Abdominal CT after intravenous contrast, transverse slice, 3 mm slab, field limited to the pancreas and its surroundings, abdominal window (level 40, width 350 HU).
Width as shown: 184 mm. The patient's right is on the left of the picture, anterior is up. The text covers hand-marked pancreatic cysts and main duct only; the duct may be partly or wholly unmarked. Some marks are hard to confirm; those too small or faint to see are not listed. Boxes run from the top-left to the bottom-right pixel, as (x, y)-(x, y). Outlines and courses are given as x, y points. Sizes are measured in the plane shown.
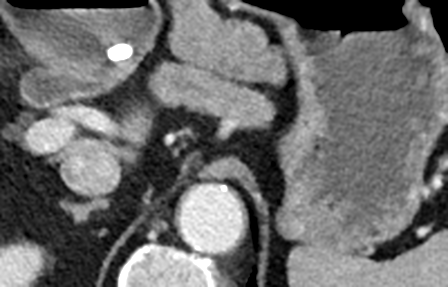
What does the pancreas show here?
The main pancreatic duct runs in this plane for about 7 mm, about 2 mm wide. Course of the main duct: (189, 86) (196, 88).